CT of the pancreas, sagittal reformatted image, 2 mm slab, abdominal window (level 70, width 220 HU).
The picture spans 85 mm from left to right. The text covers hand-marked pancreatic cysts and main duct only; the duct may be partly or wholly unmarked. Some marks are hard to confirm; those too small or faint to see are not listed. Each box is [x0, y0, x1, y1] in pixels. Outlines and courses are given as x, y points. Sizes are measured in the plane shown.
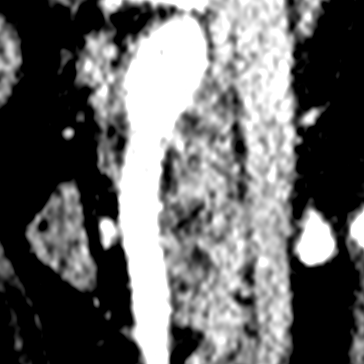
This plane shows two cysts in the pancreas. From left to right on the picture: The first measures about 8 x 7 mm. The second measures about 7 by 4 mm. The first measures about 25 HU, against about 90 HU in the tissue around it. Position of the first cyst: [173, 197, 204, 226]. Second cyst: [186, 118, 215, 134].